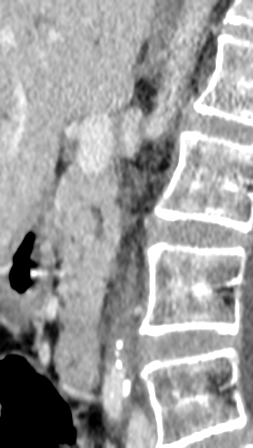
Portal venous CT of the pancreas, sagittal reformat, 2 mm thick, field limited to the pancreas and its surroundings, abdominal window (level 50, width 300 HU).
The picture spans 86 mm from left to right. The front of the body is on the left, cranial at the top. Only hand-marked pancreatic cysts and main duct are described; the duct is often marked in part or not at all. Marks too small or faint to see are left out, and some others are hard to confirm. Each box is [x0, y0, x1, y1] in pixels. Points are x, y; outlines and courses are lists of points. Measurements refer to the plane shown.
No pancreatic cyst is seen on this plane. The main duct can be followed for about 12 mm on this plane, about 3 mm in diameter. The main duct runs through 95,210 99,234.